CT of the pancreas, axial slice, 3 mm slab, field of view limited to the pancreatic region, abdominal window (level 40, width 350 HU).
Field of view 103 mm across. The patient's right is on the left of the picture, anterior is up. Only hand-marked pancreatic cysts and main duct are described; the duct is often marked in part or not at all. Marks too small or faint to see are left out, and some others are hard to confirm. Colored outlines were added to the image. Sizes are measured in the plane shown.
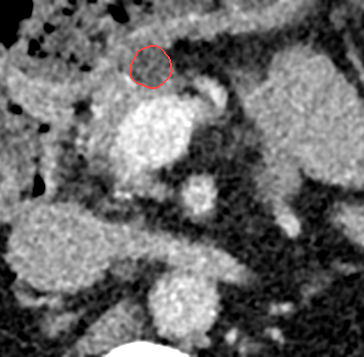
Findings: The structure outlined in red is a cystic lesion of the pancreas. A cystic lesion is seen in the pancreas; it measures about 1.2 x 1.1 cm here. Its attenuation is about 10 HU.
Summary: Pancreatic cystic lesion.